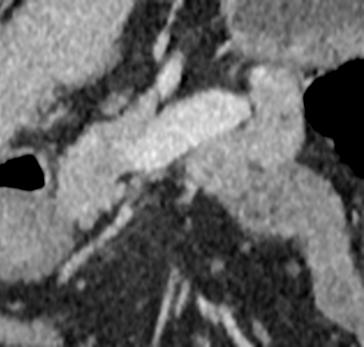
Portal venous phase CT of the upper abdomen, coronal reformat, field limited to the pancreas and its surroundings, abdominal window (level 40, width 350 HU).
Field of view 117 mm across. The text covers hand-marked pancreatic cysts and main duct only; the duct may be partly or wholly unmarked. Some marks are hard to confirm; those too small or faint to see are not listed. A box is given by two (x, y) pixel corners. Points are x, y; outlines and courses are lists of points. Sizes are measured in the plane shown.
Pancreatic cystic lesion, about 4 mm in this plane. The main pancreatic duct is cut across, about 2 mm in caliber. Cyst: (283, 117). Position of the main duct: (99, 169).